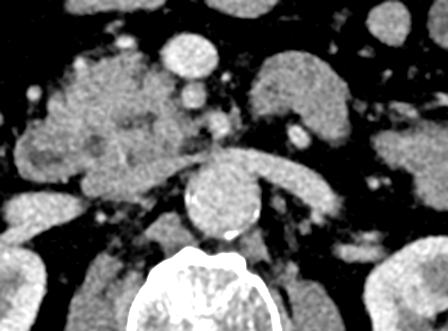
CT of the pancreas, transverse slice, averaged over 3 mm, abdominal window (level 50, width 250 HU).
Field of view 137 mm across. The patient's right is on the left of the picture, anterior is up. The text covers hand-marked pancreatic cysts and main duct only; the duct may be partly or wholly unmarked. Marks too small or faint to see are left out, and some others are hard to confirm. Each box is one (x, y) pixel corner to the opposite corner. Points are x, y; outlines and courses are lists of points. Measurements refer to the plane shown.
This slice does not pass through a cyst. The main pancreatic duct is cut across, about 5 mm in diameter. Main duct: (151, 120).